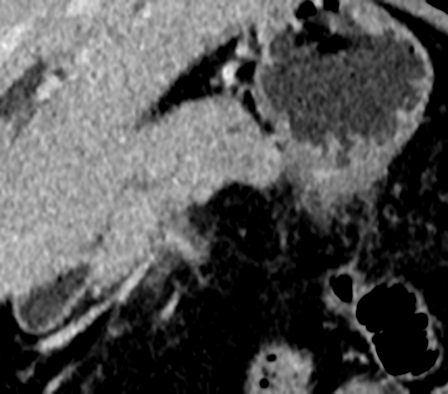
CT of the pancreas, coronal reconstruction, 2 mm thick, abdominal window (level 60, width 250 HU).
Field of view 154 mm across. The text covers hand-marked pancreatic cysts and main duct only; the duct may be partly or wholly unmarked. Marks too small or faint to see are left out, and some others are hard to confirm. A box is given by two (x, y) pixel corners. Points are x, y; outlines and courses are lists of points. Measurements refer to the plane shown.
- Cysts: No pancreatic cyst is seen on this plane.
- Main duct: The main pancreatic duct meets this plane in two places, about 2 mm in caliber.
- Position: First duct segment: (144, 186). Position of the second duct segment: (231, 131).
- Impression: Main duct up to about 2 mm wide where seen.